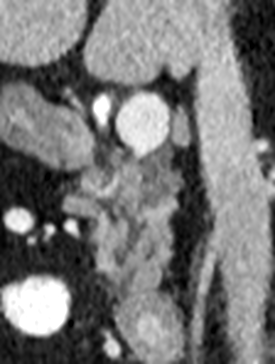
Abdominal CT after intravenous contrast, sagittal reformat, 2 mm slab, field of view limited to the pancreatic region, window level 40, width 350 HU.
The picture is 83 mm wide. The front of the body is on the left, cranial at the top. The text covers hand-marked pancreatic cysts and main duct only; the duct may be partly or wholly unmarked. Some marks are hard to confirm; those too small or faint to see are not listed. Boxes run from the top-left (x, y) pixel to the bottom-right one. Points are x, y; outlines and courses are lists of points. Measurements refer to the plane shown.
On this image: A cyst is seen in the pancreas; it measures about 19 by 9 mm here. Its attenuation is about 20 HU; the surrounding tissue measures about 65 HU. Cyst at (138, 154) to (168, 210).
Impression: Cyst in the pancreas.